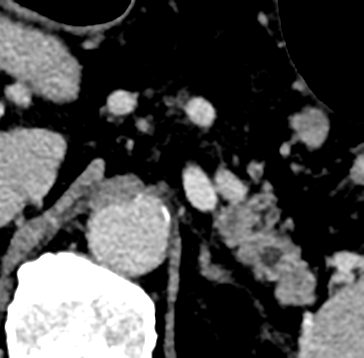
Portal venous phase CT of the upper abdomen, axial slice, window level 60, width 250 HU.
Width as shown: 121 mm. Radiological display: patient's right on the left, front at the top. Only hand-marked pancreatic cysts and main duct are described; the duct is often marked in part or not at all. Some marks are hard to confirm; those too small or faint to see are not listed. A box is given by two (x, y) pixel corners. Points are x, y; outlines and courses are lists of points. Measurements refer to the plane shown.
- Cysts: Two pancreatic cysts are seen on this slice. They are listed from left to right on the picture. The first is about 8 by 7 mm. The second is about 4 mm.
- Measurements: The attenuation of the first is about 5 HU; the surrounding tissue measures about 60 HU.
- Position: First cyst at (260, 246)-(281, 266). Second cyst: (282, 231).
- Impression: Two cystic lesions of the pancreas on this image.